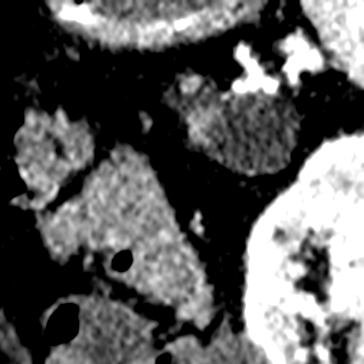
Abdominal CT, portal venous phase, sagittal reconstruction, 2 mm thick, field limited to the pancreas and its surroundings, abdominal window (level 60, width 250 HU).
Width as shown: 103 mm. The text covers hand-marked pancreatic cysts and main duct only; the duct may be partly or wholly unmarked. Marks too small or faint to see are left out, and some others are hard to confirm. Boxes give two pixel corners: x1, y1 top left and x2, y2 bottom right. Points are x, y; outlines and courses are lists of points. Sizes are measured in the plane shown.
There is a pancreatic cystic lesion, measuring about 28 x 22 mm on this plane. Its attenuation is about 0 HU. The edge of the cyst runs through 249,93 260,93 287,103 301,117 299,123 291,133 290,136 294,143 287,150 286,157 277,165 267,166 259,171 248,169 239,163 228,163 213,150 205,136 205,132 212,122 220,120 225,111 231,109 241,98.